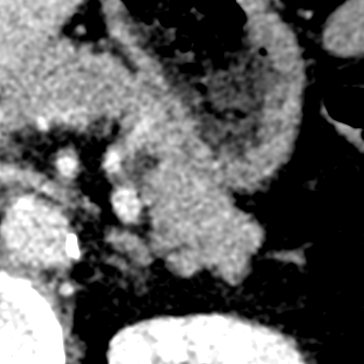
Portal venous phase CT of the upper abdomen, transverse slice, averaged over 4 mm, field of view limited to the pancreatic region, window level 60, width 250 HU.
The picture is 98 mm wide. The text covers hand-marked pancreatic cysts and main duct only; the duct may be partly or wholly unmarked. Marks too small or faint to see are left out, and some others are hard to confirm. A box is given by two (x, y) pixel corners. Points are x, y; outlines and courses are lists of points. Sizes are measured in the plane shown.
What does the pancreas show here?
This slice shows a cyst in the pancreas, about 9 by 7 mm. It measures about 15 HU, against about 100 HU in the tissue around it. The main pancreatic duct is cut across, about 3 mm in caliber. The edge of the cyst runs through (140, 150) (147, 150) (157, 156) (159, 163) (149, 173) (135, 179) (129, 175) (127, 164) (134, 154). Position of the main duct: (82, 70).